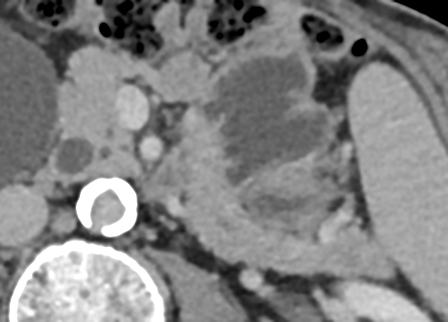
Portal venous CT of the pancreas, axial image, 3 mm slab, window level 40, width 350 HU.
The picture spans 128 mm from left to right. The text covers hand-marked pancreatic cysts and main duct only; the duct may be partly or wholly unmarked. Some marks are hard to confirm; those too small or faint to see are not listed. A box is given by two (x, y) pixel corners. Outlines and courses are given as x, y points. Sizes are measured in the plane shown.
No pancreatic cyst is seen on this slice. The main pancreatic duct meets this plane in two places, about 3 mm wide. Position of the first duct segment: (105, 152). Second duct segment at (223, 223).